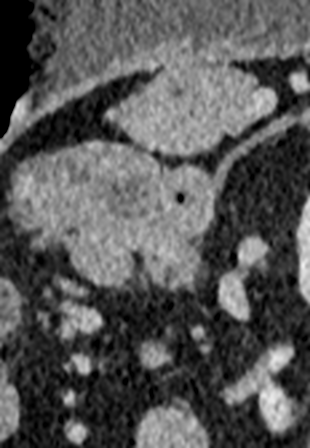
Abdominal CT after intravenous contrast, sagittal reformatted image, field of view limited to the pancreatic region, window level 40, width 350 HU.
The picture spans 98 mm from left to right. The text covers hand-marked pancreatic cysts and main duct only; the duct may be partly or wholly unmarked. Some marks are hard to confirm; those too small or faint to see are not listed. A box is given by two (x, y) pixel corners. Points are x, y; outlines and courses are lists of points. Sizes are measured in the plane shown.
There is a pancreatic cyst, measuring about 3 mm on this plane. Cyst: (176, 92).